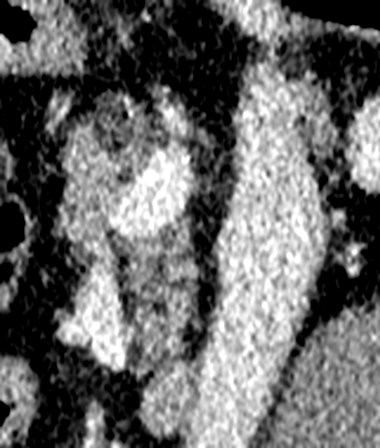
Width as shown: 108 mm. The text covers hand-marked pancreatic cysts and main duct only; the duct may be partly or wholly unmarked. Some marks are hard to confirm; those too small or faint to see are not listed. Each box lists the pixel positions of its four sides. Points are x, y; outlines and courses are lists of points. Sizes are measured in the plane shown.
CT of the pancreas, sagittal reconstruction, field limited to the pancreas and its surroundings, window level 50, width 250 HU.
- Cysts: There are two pancreatic cysts in view. They are listed from left to right on the picture. The first measures about 17 by 12 mm. The second measures about 8 by 4 mm.
- Measurements: The attenuation of the first is about 10 HU.
- Position: The edge of the first cyst runs through (104, 95) (113, 95) (125, 104) (127, 114) (132, 121) (132, 129) (136, 135) (123, 150) (112, 155) (108, 154) (99, 146) (91, 133) (94, 121) (89, 110) (99, 98). Second cyst at left=150, top=259, right=166, bottom=284.
- Impression: Two pancreatic cysts in this view.